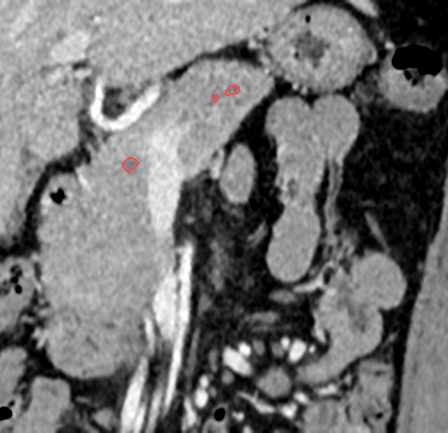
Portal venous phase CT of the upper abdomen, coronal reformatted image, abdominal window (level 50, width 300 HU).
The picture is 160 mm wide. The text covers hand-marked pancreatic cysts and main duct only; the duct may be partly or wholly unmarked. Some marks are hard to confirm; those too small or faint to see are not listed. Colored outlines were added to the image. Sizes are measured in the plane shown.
The structure outlined in red is the main pancreatic duct. This plane does not pass through a cyst. The main pancreatic duct meets this plane in two places, about 3 mm wide.